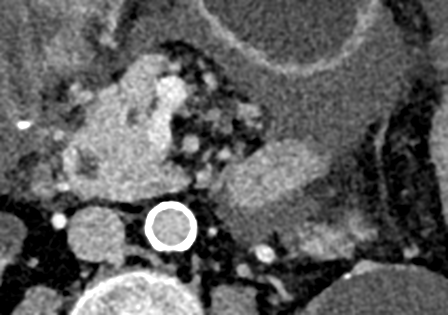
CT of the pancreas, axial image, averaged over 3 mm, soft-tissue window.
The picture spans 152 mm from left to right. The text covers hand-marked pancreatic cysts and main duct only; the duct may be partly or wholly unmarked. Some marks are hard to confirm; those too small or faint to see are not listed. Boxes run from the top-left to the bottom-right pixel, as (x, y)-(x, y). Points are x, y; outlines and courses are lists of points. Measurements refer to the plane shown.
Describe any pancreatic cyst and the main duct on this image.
The main pancreatic duct is cut across, about 4 mm in caliber. Position of the main duct: (132, 114).